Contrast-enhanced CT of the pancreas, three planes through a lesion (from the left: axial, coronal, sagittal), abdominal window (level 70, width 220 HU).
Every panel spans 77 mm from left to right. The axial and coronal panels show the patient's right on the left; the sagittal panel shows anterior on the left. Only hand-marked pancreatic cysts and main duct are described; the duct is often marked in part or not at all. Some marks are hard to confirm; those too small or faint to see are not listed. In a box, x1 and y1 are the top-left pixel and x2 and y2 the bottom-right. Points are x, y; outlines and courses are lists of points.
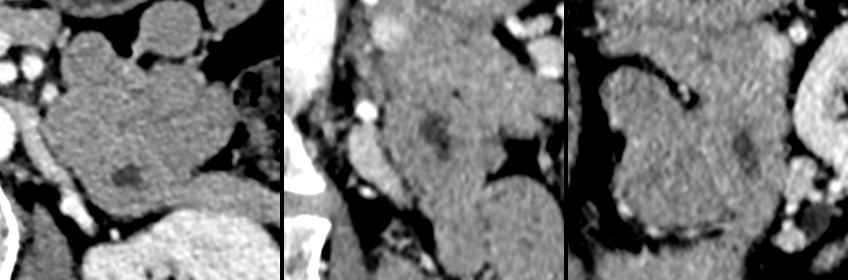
- Lesion: All three panels show a cystic lesion in the pancreas. Here it spans about 9 mm from side to side, 7 mm from front to back and 13 mm from top to bottom. Part of it lies outside these three planes; its longest dimension is about 18 mm.
- Main duct: The main duct can be seen on the sagittal panel, about 3 mm wide.
- Position: Outline of the cyst on the axial panel: 129,164 137,166 140,170 138,183 117,186 112,179 114,172. Outline of the cyst on the coronal panel: 429,115 447,119 450,155 446,160 440,161 435,157 434,145 420,131 420,124. The edge of the cyst on the sagittal panel runs through 741,131 746,131 750,136 753,144 751,156 758,167 751,178 745,176 740,170 740,159 732,145 734,136.
- Impression: Pancreatic cystic lesion, up to 18 mm.